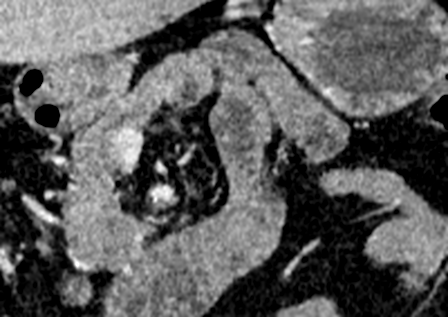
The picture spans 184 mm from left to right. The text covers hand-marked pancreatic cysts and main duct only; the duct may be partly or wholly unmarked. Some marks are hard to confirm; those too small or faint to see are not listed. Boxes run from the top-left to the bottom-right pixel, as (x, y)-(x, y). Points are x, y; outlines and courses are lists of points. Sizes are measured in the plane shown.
CT of the pancreas, coronal reformat, field of view limited to the pancreatic region, abdominal window (level 50, width 300 HU).
Description: This plane shows three cystic lesions in the pancreas. They are listed from left to right, the upper first where one lies above another. The first is about 5 mm. The second is about 6 by 5 mm. The third is about 10 by 8 mm. The third measures about 10 HU. A 15 mm stretch of the main pancreatic duct lies in the plane, about 3 mm wide. First cyst at (110, 225). Second cyst: (103, 245)-(114, 258). Position of the third cyst: (179, 80)-(198, 101). The main duct runs through (106, 128) (131, 115).
Impression: Three pancreatic cysts in this view. Main duct up to about 3 mm wide where seen.